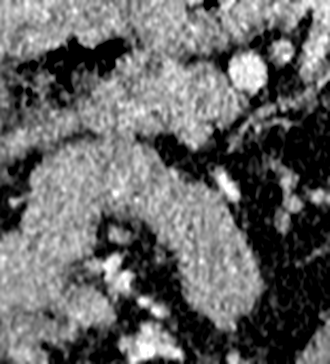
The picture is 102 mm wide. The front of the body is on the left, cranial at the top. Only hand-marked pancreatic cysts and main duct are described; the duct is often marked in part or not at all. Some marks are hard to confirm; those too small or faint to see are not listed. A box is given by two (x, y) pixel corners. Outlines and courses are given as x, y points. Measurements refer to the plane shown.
Portal venous CT of the pancreas, sagittal reformatted image, window level 50, width 300 HU.
- Cysts: A cyst is seen in the pancreas; it measures about 4 mm here.
- Position: Cyst: (155, 113).
- Impression: Cyst in the pancreas.